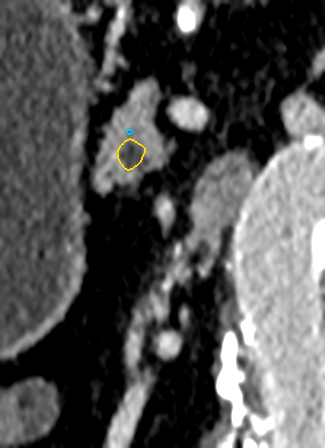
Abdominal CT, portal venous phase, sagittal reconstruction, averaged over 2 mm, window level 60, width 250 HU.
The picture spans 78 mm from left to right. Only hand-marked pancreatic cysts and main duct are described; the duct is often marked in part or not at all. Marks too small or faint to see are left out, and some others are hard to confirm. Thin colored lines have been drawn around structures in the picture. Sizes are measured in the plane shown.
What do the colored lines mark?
The yellow outline marks a pancreatic cyst. Pancreatic cystic lesion, about 7 x 6 mm in this plane.